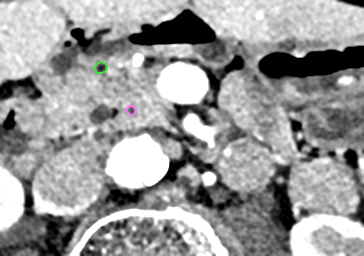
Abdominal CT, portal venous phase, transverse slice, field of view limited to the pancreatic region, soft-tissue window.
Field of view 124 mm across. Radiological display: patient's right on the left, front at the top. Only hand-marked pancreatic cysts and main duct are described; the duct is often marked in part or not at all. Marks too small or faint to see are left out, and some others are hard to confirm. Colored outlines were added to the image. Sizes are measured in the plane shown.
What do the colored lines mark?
The green outline marks a pancreatic cyst. The pink outline marks the main pancreatic duct. There is a pancreatic cystic lesion, measuring about 4 mm on this slice. The main pancreatic duct is cut across, about 2 mm in diameter.